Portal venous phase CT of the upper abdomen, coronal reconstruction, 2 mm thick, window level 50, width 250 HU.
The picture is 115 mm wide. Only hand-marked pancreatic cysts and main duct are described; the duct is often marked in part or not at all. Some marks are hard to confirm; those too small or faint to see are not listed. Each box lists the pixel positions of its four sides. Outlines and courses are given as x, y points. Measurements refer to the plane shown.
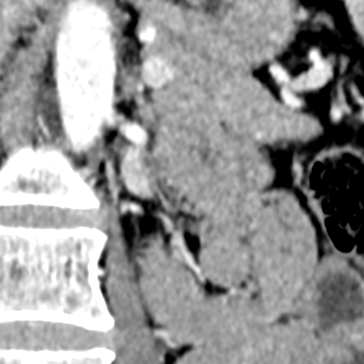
A cystic lesion is seen in the pancreas; it measures about 4 mm here. Position of the cyst: (205, 154).